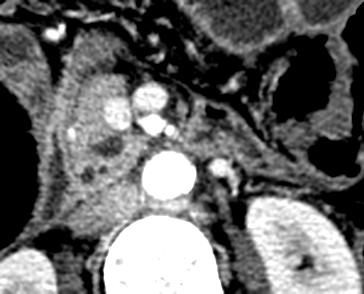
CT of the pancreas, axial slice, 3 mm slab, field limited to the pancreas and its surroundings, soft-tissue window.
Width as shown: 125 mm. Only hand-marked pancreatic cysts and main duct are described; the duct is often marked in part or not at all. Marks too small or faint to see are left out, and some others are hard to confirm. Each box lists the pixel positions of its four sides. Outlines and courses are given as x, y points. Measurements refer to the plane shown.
- Cysts: Pancreatic cyst, about 12 x 7 mm in this plane.
- Measurements: It measures about 15 HU, against about 100 HU in the tissue around it.
- Main duct: The main pancreatic duct is cut across, about 3 mm in caliber.
- Position: Cyst: left=90, top=137, right=122, bottom=158. Main duct at (103, 169).
- Impression: Pancreatic cyst. Main pancreatic duct up to about 3 mm in this view.